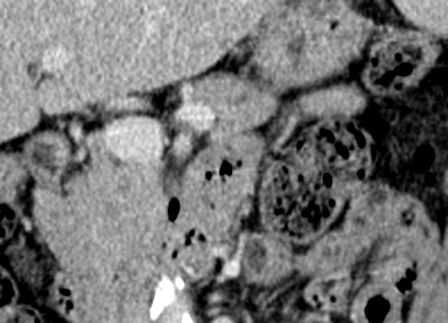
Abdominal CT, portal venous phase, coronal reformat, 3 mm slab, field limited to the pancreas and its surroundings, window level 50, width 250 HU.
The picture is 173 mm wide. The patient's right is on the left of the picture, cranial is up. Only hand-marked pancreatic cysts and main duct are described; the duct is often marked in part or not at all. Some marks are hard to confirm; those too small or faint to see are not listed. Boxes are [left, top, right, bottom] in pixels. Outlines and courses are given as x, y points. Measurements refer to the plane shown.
Description: No pancreatic cyst is seen on this plane. The main duct is cut in two separate segments on this plane, about 3 mm in diameter. First duct segment at (116, 162). Second duct segment at (243, 97).
Summary: Main pancreatic duct up to about 3 mm in this view.